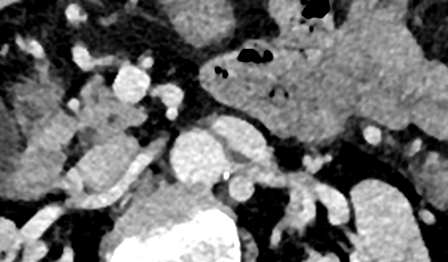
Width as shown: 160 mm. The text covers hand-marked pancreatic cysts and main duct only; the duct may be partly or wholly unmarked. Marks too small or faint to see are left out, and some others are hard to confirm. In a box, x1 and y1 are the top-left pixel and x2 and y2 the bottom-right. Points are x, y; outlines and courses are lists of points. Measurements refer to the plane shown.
Abdominal CT, portal venous phase, transverse slice, field of view limited to the pancreatic region, window level 60, width 250 HU.
This slice does not pass through a cyst. The main pancreatic duct is cut across, about 3 mm wide. Main duct at (112, 118).